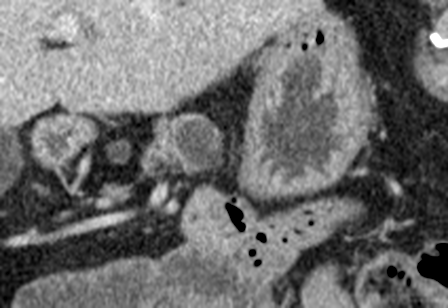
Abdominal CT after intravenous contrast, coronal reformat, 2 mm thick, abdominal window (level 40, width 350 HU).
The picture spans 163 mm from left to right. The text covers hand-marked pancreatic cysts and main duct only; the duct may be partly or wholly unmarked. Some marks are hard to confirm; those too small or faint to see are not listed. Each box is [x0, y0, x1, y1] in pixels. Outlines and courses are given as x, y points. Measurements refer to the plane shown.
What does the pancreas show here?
There is a pancreatic cyst, measuring about 17 by 14 mm on this plane. Its attenuation is about 10 HU. Outline of the cyst: 190,121 196,121 204,126 209,127 217,136 217,139 208,149 208,153 212,157 207,158 199,163 196,163 183,153 173,138 173,135 179,128.